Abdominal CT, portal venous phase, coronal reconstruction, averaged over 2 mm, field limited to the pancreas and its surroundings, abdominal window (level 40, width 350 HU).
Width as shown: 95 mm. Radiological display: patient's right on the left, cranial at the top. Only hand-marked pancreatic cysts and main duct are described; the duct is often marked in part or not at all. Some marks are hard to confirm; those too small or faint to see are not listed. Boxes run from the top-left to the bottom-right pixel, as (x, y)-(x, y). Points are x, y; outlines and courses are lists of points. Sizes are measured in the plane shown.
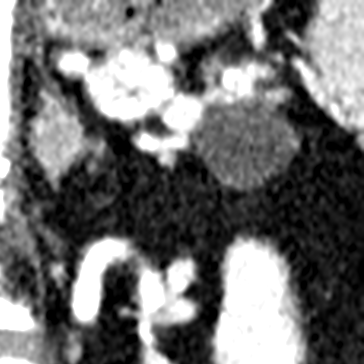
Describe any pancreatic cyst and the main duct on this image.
This plane shows a cystic lesion in the pancreas, about 2.5 x 2.2 cm. It measures about 0 HU. Cyst: (200, 100)-(295, 185).